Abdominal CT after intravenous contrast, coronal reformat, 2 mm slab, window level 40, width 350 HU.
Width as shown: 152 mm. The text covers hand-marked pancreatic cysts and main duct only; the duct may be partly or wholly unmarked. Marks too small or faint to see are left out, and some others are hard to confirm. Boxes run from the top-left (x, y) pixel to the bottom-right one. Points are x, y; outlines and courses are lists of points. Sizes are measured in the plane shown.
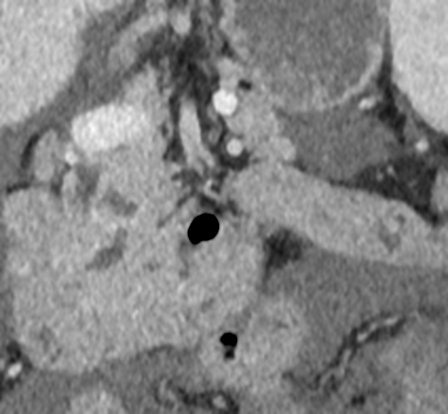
FINDINGS: This plane shows a cystic lesion in the pancreas, about 11 x 6 mm. Position of the cyst: (105, 192) to (134, 211).
Conclusion: Cystic lesion in the pancreas.